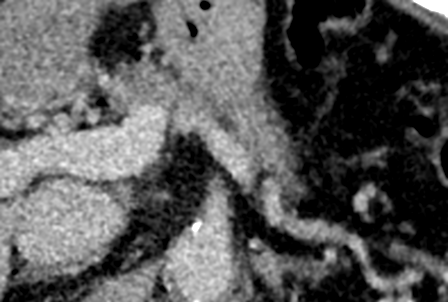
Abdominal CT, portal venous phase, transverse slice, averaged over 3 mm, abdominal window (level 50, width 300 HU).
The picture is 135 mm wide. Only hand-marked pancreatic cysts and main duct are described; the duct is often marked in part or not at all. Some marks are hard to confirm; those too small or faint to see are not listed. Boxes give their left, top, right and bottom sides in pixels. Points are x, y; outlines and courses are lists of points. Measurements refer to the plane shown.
There is a pancreatic cystic lesion, measuring about 4 mm on this slice. Position of the cyst: (287, 189).